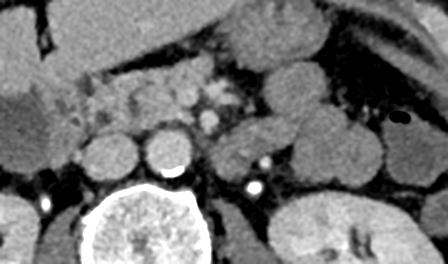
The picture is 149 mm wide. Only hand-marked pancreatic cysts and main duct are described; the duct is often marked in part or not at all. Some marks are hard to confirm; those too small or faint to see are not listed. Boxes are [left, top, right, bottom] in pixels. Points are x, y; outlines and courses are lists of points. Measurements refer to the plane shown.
Abdominal CT after intravenous contrast, axial image, 3 mm slab, window level 60, width 250 HU.
- Cysts: No pancreatic cyst is seen on this slice.
- Main duct: A 14 mm stretch of the main pancreatic duct lies in the plane, about 3 mm wide.
- Position: The main duct runs through 133,112 148,83.
- Impression: Main pancreatic duct up to about 3 mm in this view.